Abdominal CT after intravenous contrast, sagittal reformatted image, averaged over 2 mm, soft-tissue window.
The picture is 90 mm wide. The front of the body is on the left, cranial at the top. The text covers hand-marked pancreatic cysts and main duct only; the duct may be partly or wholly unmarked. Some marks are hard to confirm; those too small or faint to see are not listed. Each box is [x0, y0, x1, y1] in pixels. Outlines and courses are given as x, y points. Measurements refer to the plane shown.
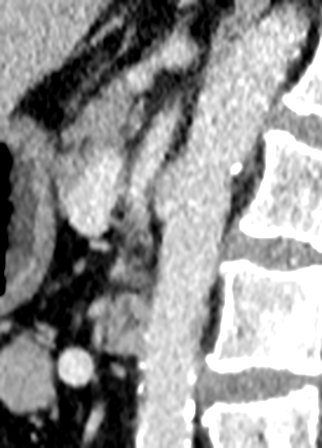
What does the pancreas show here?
No pancreatic cyst is seen on this plane. The main pancreatic duct is cut across, about 3 mm in diameter. Position of the main duct: (83, 143).